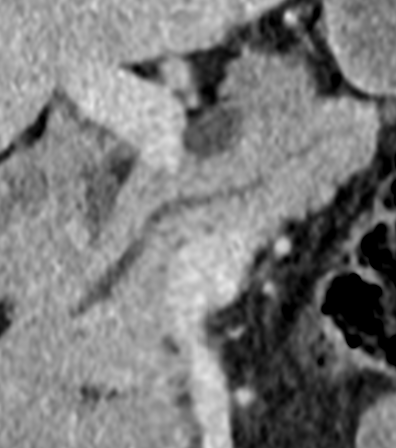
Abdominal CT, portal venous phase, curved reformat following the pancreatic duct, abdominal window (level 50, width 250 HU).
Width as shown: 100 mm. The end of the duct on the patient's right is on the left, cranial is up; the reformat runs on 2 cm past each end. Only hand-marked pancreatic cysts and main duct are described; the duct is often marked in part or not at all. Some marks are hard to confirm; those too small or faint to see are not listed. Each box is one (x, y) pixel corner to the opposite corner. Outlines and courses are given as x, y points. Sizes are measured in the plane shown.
There are two pancreatic cysts in view. From left to right on the picture: The first measures about 4 mm. The second is about 1.7 x 1.2 cm. The second lies cranial to the duct, in the middle third of the reformat. The first comes within 1 mm of the main duct here. The second measures about 10 HU, against about 70 HU in the tissue around it. The distance from the second to the main pancreatic duct is about 8 mm. The longest visible stretch of the main duct spans about 60 mm, with two further segments on this reformat; it is 2 to 4 mm in diameter. First cyst: (173, 346). The edge of the second cyst runs through 209,105 225,105 236,109 240,117 240,127 225,149 200,161 186,150 184,135 188,119 196,116. Course of the first duct segment: 78,311 110,277 140,241 183,203 227,195 260,171. Course of the second duct segment: 164,343 170,353. The third duct segment runs through 288,156 317,138.